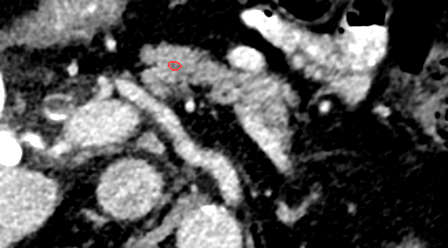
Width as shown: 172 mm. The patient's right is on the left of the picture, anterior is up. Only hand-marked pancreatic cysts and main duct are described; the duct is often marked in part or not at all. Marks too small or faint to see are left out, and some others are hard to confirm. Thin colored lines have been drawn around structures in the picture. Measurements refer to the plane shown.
CT of the pancreas, axial slice, 3 mm slab, window level 50, width 250 HU.
The structure outlined in red is the main pancreatic duct. No pancreatic cyst is seen on this slice. The main pancreatic duct is cut across, about 2 mm wide.